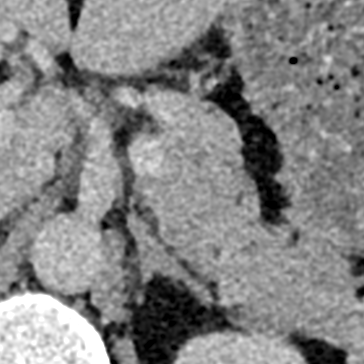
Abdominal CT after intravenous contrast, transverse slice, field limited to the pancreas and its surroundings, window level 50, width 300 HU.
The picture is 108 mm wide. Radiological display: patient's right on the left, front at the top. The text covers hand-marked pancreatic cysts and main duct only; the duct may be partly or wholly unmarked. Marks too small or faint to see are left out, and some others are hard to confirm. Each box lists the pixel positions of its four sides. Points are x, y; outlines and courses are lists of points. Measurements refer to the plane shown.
{"cysts": "There is a pancreatic cyst, measuring about 3 mm on this slice.", "main duct": "The main pancreatic duct is cut across, about 2 mm in diameter.", "position": "Cyst: (216, 254). Position of the main duct: (200, 156).", "impression": "Cyst in the pancreas. Main pancreatic duct up to about 2 mm in this view."}